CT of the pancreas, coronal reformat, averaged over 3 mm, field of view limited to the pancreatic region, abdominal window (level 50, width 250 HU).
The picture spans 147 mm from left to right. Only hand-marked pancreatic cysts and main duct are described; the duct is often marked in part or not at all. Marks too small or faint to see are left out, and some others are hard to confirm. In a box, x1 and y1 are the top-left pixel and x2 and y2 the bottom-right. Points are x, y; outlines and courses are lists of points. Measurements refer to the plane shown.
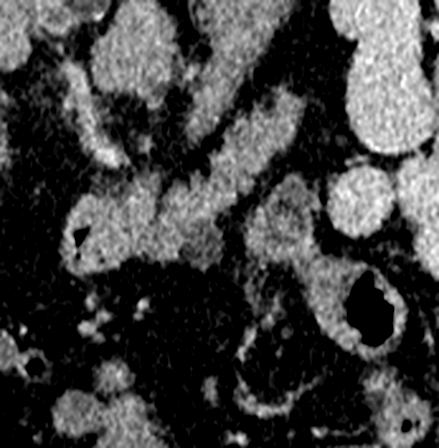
Description: There is a pancreatic cyst, measuring about 15 by 12 mm on this plane. Its attenuation is about 5 HU. Position of the cyst: x1=184 y1=221 x2=221 y2=264.
IMPRESSION: Cyst in the pancreas.